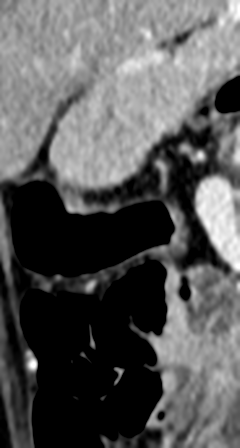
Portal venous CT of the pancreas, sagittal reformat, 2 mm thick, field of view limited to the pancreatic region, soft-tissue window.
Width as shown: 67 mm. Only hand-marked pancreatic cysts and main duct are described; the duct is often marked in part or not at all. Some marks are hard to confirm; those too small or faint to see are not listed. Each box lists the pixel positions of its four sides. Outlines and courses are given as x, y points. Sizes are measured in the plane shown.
This plane does not pass through a cyst. The main pancreatic duct is cut across, about 3 mm in caliber. Main duct: (110, 114).